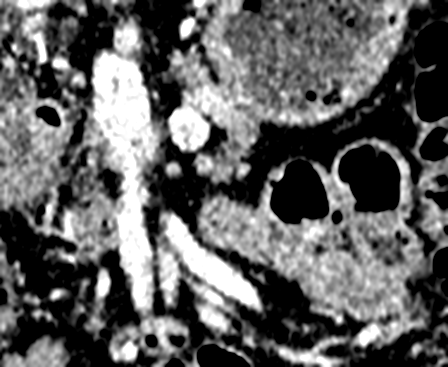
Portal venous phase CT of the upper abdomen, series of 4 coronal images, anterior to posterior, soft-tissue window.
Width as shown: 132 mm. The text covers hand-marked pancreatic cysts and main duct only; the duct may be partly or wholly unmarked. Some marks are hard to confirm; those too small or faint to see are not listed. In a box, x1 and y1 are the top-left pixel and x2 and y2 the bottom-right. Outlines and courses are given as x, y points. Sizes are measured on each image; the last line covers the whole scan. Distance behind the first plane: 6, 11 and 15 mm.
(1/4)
Pancreatic cystic lesion, about 9 x 7 mm in this plane. Position of the cyst: x1=73 y1=168 x2=97 y2=196.
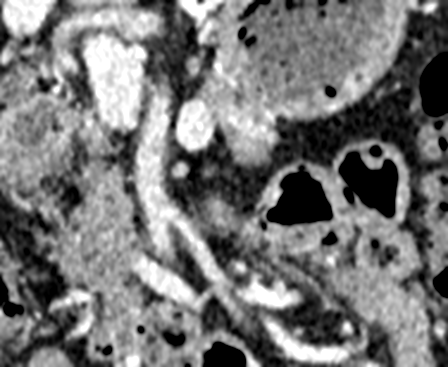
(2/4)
A cystic lesion is seen in the pancreas; it measures about 5 mm here. Cyst at x1=75 y1=176 x2=89 y2=189.
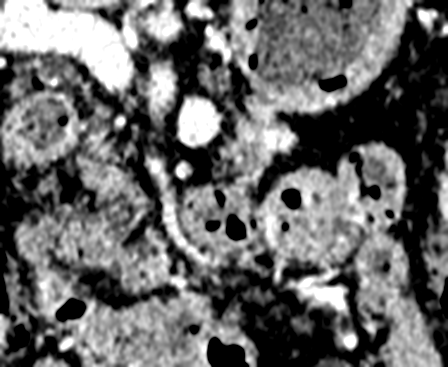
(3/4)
There is a pancreatic cystic lesion, measuring about 5 mm on this plane. Cyst at x1=113 y1=198 x2=130 y2=205.
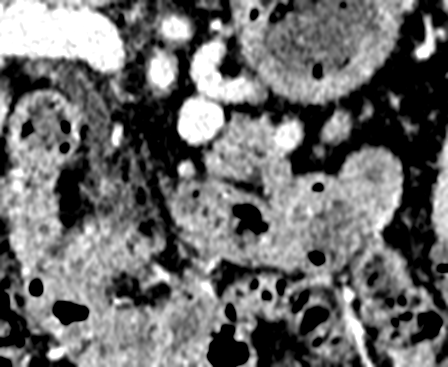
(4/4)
A cystic lesion is seen in the pancreas; it measures about 13 by 5 mm here. Cyst at x1=102 y1=190 x2=144 y2=207.
Impression: Two pancreatic cysts; the largest measures up to 13 mm.